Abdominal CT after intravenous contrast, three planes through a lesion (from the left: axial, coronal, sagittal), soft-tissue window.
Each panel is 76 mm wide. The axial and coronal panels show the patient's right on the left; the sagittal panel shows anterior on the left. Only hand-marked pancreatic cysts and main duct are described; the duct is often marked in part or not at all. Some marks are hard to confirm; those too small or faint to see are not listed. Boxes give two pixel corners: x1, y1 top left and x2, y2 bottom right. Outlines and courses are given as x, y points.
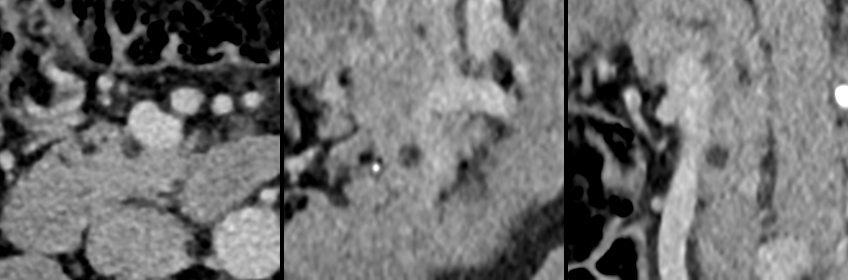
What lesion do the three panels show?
The three planes cross in a pancreatic cystic lesion. Here it spans about 6 mm from side to side, 6 mm from front to back and 8 mm from top to bottom. The main duct can be seen on the coronal and sagittal panels, about 4 mm wide. Position of the cyst on the axial panel: x1=121 y1=137 x2=140 y2=158. Position of the cyst on the coronal panel: x1=399 y1=140 x2=419 y2=168. Cyst on the sagittal panel at x1=706 y1=141 x2=728 y2=169.